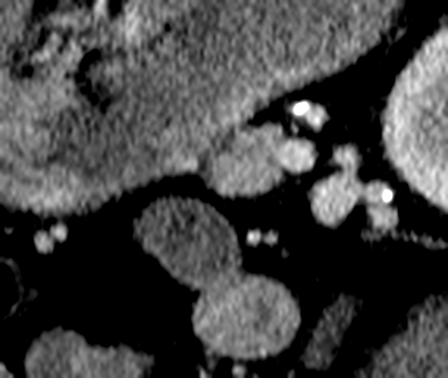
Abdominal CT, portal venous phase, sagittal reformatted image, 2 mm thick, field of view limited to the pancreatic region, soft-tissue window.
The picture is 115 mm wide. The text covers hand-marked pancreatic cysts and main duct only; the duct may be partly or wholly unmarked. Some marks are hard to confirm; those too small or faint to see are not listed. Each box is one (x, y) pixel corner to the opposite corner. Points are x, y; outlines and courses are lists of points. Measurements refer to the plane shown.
Findings: No pancreatic cyst is seen on this plane. The main pancreatic duct is cut across, about 2 mm wide. Position of the main duct: (249, 151).
Conclusion: Main duct up to about 2 mm wide where seen.